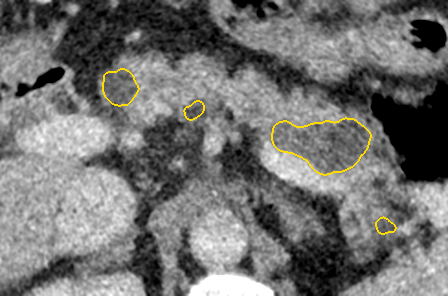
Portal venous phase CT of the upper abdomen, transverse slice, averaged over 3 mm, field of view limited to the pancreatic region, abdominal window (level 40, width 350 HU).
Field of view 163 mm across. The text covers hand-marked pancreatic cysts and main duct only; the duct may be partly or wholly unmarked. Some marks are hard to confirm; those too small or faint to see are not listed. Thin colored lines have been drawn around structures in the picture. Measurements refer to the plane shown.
{"outlines": "The structures outlined in yellow are cystic lesions of the pancreas.", "cysts": "This slice shows four cysts in the pancreas. From left to right on the picture: The first is about 13 x 12 mm. The second is about 8 x 5 mm. The third is about 36 by 19 mm. The fourth measures about 7 by 5 mm.", "measurements": "The attenuation of the first is about 5 HU. The third measures about 20 HU.", "impression": "Four pancreatic cysts in this view."}